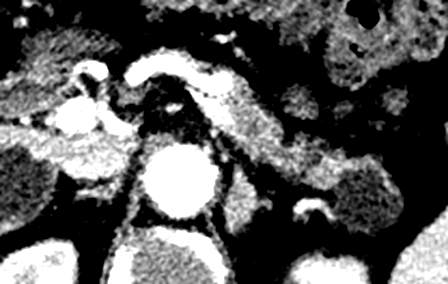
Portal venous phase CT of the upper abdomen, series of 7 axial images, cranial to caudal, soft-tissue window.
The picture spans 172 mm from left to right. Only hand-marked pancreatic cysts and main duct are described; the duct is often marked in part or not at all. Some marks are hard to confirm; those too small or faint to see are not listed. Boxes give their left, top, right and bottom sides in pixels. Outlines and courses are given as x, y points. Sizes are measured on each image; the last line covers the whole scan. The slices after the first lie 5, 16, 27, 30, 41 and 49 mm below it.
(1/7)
Two pancreatic cystic lesions are seen on this slice. From left to right on the picture: The first measures about 4 mm. The second measures about 27 by 22 mm. The attenuation of the second is about -5 HU. Position of the first cyst: (317, 157). The edge of the second cyst runs through (368, 167) (375, 169) (381, 176) (384, 185) (399, 198) (399, 205) (392, 222) (378, 231) (365, 231) (358, 227) (349, 227) (341, 219) (337, 212) (338, 197) (336, 191) (342, 173) (345, 170) (356, 170) (359, 168).
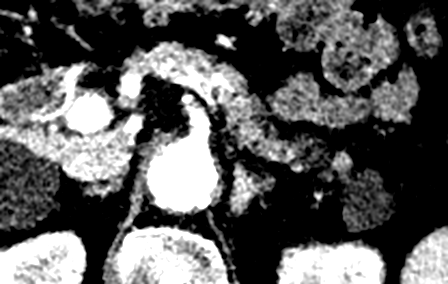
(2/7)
This slice shows two cystic lesions in the pancreas. They are listed from left to right on the picture. The first measures about 17 by 13 mm. The second is about 2.2 x 1.6 cm. The second measures about 5 HU. The edge of the first cyst runs through (301, 131) (314, 132) (319, 137) (323, 138) (327, 143) (329, 149) (327, 160) (324, 164) (315, 169) (304, 167) (297, 160) (296, 150) (291, 142) (293, 135). The edge of the second cyst runs through (351, 176) (364, 176) (374, 182) (380, 190) (379, 199) (388, 207) (390, 211) (385, 219) (375, 225) (363, 227) (358, 225) (355, 220) (348, 215) (342, 199) (344, 196) (345, 182).
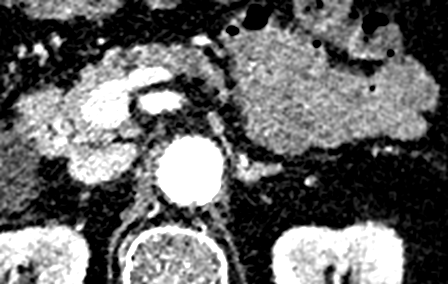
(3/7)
A cystic lesion is seen in the pancreas; it measures about 4 mm here. Cyst at (312, 156).
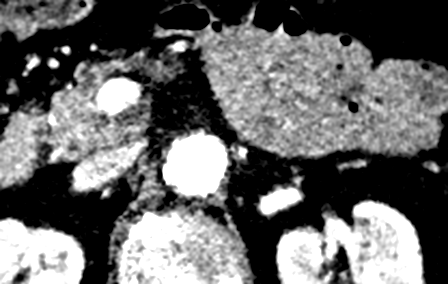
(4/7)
Two pancreatic cystic lesions are seen on this slice. They are listed from left to right on the picture. The first is about 7 by 3 mm. The second measures about 14 by 7 mm. The attenuation of the second is about 20 HU; the surrounding tissue measures about 100 HU. First cyst at left=91, top=114, right=107, bottom=124. The edge of the second cyst runs through (139, 104) (144, 104) (147, 107) (147, 109) (141, 115) (140, 118) (136, 122) (124, 128) (119, 128) (115, 122) (116, 115) (130, 106).
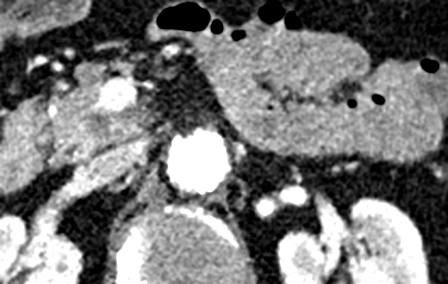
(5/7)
There are two pancreatic cystic lesions in view. From left to right on the picture: The first is about 10 by 8 mm. The second is about 11 x 5 mm. The edge of the first cyst runs through (93, 114) (98, 114) (105, 117) (107, 121) (105, 127) (106, 134) (96, 135) (88, 130) (87, 119) (90, 115). Outline of the second cyst: (141, 104) (145, 105) (145, 110) (141, 113) (136, 114) (132, 118) (119, 117) (120, 112) (125, 108) (135, 107).
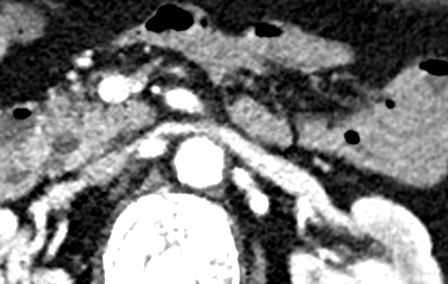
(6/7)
There is a pancreatic cystic lesion, measuring about 10 by 7 mm on this slice. The edge of the cyst runs through (65, 135) (70, 135) (74, 138) (75, 147) (73, 150) (57, 153) (52, 147) (52, 143) (54, 140).
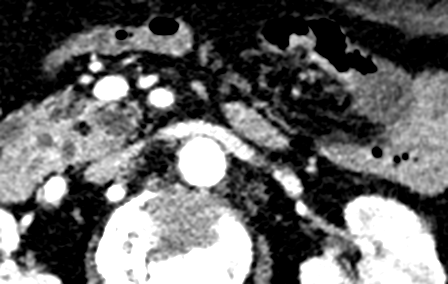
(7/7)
This slice shows a cystic lesion in the pancreas, about 14 x 9 mm. The edge of the cyst runs through (100, 108) (105, 110) (111, 108) (119, 109) (129, 120) (128, 129) (123, 133) (112, 132) (98, 119) (97, 111).
Conclusion: The largest cystic lesion measures up to 31 mm.